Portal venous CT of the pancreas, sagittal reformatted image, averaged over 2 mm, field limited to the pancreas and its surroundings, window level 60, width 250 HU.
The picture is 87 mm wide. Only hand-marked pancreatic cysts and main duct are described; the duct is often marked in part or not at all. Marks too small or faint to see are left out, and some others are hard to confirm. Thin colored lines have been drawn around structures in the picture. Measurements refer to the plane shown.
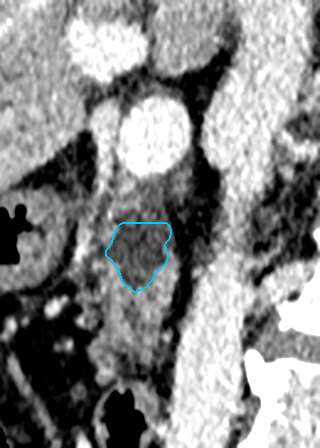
FINDINGS: The blue outline marks a pancreatic cyst. This plane shows a cystic lesion in the pancreas, about 20 by 16 mm. Its attenuation is about 10 HU.
Summary: Pancreatic cystic lesion.